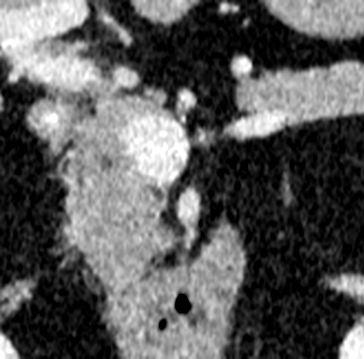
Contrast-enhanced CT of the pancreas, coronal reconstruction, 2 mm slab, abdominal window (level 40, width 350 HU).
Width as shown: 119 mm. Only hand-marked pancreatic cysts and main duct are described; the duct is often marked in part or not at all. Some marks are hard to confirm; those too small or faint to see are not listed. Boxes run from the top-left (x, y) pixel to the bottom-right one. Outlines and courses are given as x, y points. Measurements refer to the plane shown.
A cyst is seen in the pancreas; it measures about 5 mm here. Cyst at (107, 162).